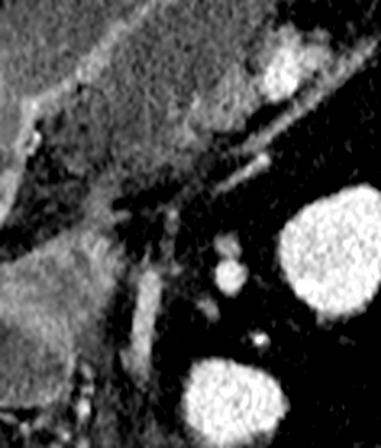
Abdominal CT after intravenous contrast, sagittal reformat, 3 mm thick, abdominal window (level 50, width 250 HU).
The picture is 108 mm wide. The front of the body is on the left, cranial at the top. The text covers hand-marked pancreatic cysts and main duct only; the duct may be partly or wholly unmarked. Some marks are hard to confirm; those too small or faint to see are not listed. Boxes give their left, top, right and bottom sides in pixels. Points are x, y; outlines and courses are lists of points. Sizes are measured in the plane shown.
Findings: No pancreatic cyst is seen on this plane. The main pancreatic duct is cut across, about 3 mm in diameter. Main duct: (226, 108).
Summary: Main duct up to about 3 mm wide where seen.